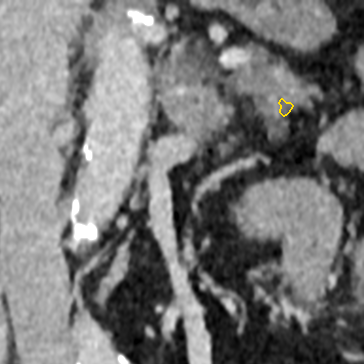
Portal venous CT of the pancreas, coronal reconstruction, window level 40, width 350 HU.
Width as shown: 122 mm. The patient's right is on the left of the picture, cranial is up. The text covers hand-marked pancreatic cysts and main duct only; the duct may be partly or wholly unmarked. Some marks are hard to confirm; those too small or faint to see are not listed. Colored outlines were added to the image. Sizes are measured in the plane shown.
{"outlines": "The yellow outline marks a pancreatic cyst.", "cysts": "Pancreatic cystic lesion, about 5 mm in this plane.", "impression": "Pancreatic cystic lesion."}